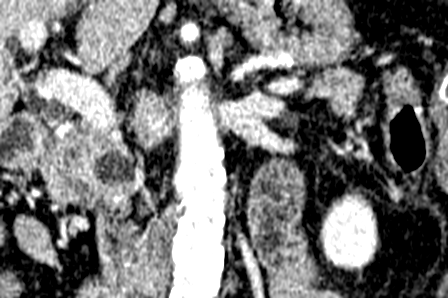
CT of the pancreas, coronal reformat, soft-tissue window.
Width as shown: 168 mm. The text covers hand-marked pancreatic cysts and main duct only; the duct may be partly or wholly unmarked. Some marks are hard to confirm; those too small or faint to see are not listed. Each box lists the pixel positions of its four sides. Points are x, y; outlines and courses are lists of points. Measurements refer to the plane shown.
A cystic lesion is seen in the pancreas; it measures about 16 by 11 mm here. Its attenuation is about 5 HU. The main pancreatic duct is cut across, about 3 mm in caliber. Cyst at left=94, top=151, right=136, bottom=182. Main duct: (71, 154).